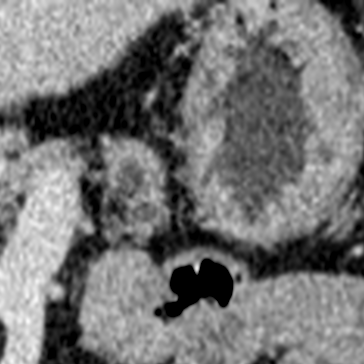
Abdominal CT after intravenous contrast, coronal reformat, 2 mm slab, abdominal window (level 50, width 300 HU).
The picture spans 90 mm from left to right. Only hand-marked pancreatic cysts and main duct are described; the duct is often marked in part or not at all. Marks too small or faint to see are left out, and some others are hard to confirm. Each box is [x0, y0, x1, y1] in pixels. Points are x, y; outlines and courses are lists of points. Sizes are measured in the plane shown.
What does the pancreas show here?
This plane shows a cystic lesion in the pancreas, about 16 x 7 mm. Its attenuation is about 20 HU; the surrounding tissue measures about 55 HU. Outline of the cyst: 129,158 137,161 143,171 145,187 140,197 155,209 155,216 150,220 142,220 135,216 135,199 124,193 119,187 118,175 121,164.